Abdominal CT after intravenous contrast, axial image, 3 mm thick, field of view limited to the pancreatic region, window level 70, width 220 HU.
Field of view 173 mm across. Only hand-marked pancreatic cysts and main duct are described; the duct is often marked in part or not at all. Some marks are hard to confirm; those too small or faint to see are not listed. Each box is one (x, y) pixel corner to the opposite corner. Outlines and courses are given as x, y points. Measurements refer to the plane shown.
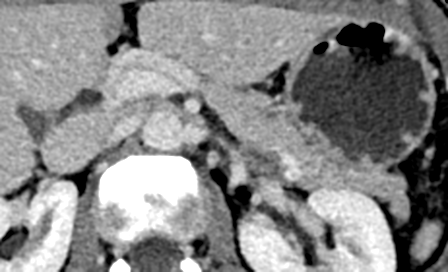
The main pancreatic duct is cut across, about 3 mm in diameter. Main duct at (269, 114).